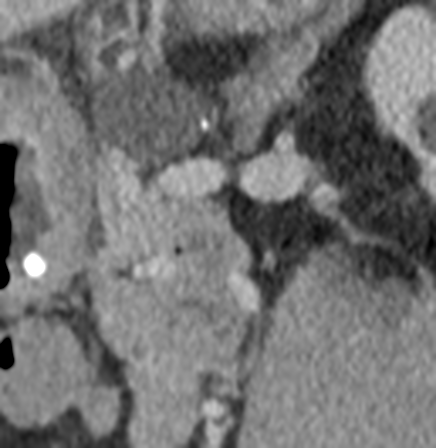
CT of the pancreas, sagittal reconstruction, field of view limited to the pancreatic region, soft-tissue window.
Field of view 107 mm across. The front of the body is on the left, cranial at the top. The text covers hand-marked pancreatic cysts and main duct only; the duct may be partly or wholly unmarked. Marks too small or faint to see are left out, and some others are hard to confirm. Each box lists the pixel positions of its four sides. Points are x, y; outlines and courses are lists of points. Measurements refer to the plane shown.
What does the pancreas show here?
A cyst is seen in the pancreas; it measures about 29 x 23 mm here. Its attenuation is about 5 HU. The main pancreatic duct is cut across, about 2 mm wide. Outline of the cyst: (157, 72) (166, 73) (175, 80) (196, 90) (208, 109) (196, 124) (195, 141) (186, 143) (164, 157) (153, 158) (140, 165) (127, 158) (117, 147) (109, 145) (98, 136) (91, 106) (96, 91) (111, 75). Main duct: (117, 210).